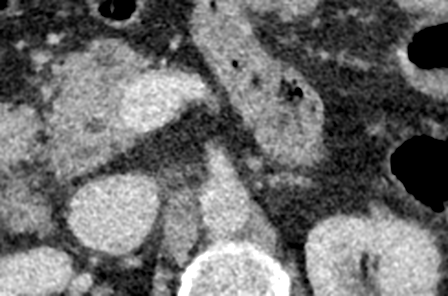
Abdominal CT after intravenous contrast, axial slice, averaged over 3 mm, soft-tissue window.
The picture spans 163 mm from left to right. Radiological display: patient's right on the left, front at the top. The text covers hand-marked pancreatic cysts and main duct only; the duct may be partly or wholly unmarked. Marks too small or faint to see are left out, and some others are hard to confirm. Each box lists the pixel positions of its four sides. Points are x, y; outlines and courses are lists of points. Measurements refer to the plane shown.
- Cysts: There are two pancreatic cysts in view. From left to right on the picture: The first measures about 7 x 6 mm. The second is about 10 x 8 mm.
- Position: Position of the first cyst: left=86, top=118, right=104, bottom=132. The edge of the second cyst runs through (101, 47) (109, 47) (112, 50) (111, 57) (117, 61) (120, 61) (119, 63) (109, 68) (98, 66) (94, 60) (94, 56) (101, 52).
- Impression: Two pancreatic cysts in this view.